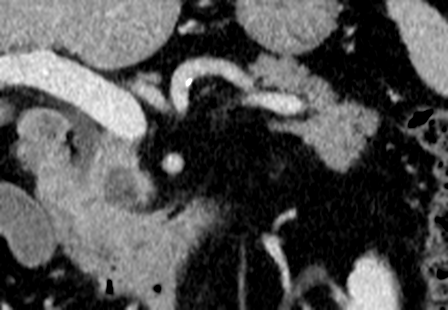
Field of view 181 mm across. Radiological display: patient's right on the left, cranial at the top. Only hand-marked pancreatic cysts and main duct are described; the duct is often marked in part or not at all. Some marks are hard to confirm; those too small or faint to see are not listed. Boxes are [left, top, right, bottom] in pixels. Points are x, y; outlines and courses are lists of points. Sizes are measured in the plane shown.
Portal venous phase CT of the upper abdomen, coronal reformat, averaged over 3 mm, field of view limited to the pancreatic region, abdominal window (level 50, width 300 HU).
Description: Pancreatic cystic lesion, about 2.0 x 1.4 cm in this plane. Its attenuation is about 30 HU. Cyst at [103, 167, 140, 212].
IMPRESSION: 20 mm cystic lesion in the pancreas.